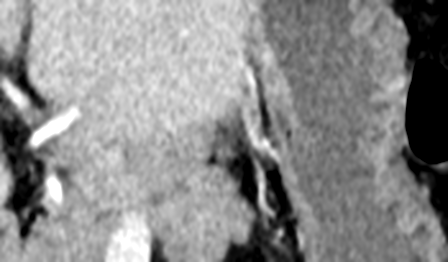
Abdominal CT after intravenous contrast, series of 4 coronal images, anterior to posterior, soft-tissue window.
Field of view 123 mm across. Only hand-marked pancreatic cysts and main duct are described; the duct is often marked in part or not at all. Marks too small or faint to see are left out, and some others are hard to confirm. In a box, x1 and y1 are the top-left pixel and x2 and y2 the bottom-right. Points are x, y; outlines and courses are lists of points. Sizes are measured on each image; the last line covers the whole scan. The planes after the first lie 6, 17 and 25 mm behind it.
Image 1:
No pancreatic cyst is seen on this plane. The main pancreatic duct meets this plane in two places, about 2 mm in diameter. First duct segment: (97, 218). Second duct segment at (156, 199).
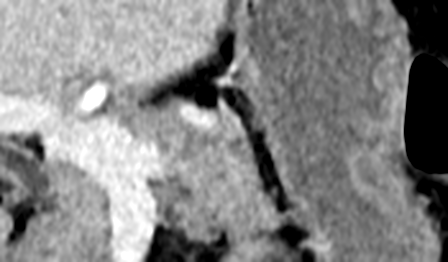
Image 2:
This plane does not pass through a cyst. The main duct crosses this plane, about 2 mm in diameter. Main duct: (222, 174).
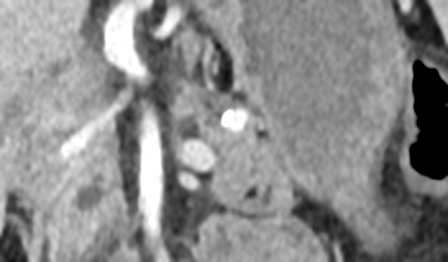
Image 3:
This plane shows a cyst in the pancreas, about 11 by 7 mm. Position of the cyst: x1=72 y1=176 x2=102 y2=210.
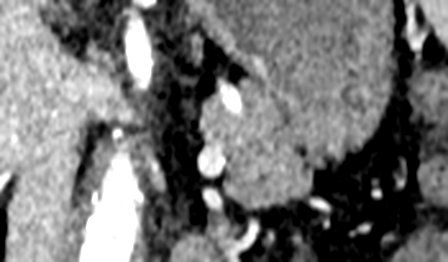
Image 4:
This plane shows a cyst in the pancreas, about 3 mm. Position of the cyst: (261, 178).
IMPRESSION: Two pancreatic cysts; the largest measures up to 14 mm. The main duct measures up to about 3 mm.